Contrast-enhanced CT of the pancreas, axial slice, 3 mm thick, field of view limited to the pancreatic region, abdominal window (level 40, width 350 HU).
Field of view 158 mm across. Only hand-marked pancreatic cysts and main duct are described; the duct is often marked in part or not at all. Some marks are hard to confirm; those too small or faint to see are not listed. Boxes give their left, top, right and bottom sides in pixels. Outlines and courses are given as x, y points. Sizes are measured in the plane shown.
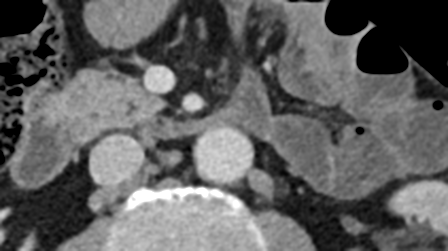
FINDINGS: No pancreatic cyst is seen on this slice. The main pancreatic duct is cut across, about 3 mm in caliber. Main duct: (94, 115).
Summary: Main pancreatic duct up to about 3 mm in this view.